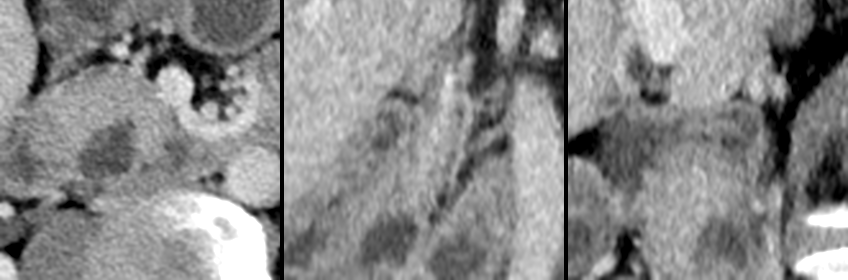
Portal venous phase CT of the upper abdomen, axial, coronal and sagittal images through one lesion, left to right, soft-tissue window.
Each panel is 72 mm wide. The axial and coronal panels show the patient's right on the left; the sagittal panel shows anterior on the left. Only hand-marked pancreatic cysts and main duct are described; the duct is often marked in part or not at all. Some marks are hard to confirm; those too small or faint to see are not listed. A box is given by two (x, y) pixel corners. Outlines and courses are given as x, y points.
Description: All three panels show a cyst in the pancreas. Dimensions on these planes: 17 (transverse) x 15 (AP) x 15 (craniocaudal) mm. It measures about 20 HU. Outline of the cyst on the axial panel: (126, 122) (130, 122) (132, 125) (131, 139) (134, 154) (130, 168) (121, 174) (109, 175) (99, 179) (91, 179) (84, 176) (77, 166) (77, 158) (92, 136) (100, 130) (117, 127). Outline of the cyst on the coronal panel: (401, 214) (409, 214) (419, 230) (405, 262) (400, 267) (393, 267) (382, 261) (370, 272) (358, 269) (352, 258) (366, 230) (379, 218). The edge of the cyst on the sagittal panel runs through (727, 218) (731, 218) (744, 231) (747, 238) (747, 258) (742, 266) (736, 266) (722, 257) (711, 254) (699, 255) (697, 253) (698, 239) (709, 236) (718, 223).
Summary: Pancreatic cyst, up to 17 mm.